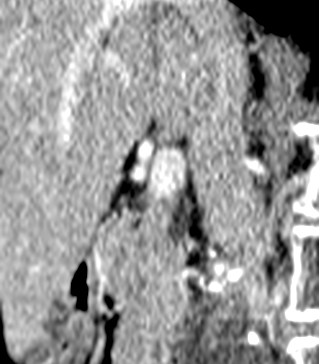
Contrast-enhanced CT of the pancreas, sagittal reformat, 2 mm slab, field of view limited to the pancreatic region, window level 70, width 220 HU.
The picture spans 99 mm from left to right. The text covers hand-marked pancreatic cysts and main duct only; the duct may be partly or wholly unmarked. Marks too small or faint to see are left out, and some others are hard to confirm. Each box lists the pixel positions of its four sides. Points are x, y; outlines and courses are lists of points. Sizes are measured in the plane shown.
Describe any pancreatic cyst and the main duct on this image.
This plane shows a cyst in the pancreas, about 7 by 5 mm. Position of the cyst: left=126, top=195, right=148, bottom=212.